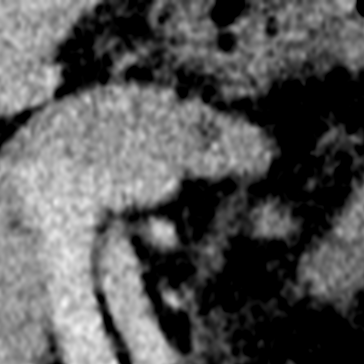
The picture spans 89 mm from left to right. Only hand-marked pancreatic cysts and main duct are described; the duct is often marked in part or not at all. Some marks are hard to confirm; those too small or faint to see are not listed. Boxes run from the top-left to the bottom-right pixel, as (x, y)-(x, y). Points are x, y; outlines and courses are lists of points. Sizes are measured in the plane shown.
Abdominal CT, portal venous phase, coronal reformatted image, 2 mm slab, soft-tissue window.
This plane shows a cystic lesion in the pancreas, about 8 by 5 mm. Cyst: (198, 119)-(219, 149).